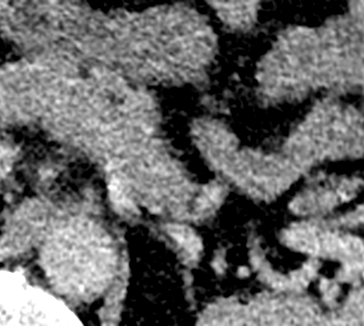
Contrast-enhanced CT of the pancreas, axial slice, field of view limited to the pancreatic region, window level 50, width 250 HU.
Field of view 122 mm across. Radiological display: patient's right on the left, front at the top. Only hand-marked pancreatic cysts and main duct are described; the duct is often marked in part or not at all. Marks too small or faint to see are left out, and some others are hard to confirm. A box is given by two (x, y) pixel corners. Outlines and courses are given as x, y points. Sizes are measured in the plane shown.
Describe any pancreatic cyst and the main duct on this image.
There is a pancreatic cyst, measuring about 6 x 4 mm on this slice. Position of the cyst: (108, 93)-(124, 105).